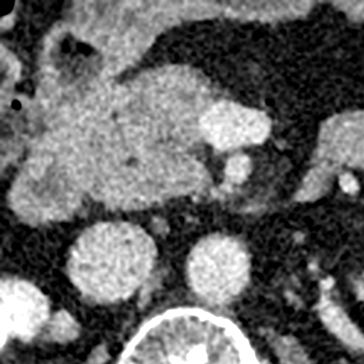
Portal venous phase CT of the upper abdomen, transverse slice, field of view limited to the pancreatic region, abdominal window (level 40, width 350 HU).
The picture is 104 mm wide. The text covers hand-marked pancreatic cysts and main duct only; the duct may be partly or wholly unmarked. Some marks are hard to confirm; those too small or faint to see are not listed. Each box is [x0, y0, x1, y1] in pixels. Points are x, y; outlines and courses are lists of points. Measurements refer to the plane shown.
This slice shows a cystic lesion in the pancreas, about 4 mm. Position of the cyst: (130, 162).